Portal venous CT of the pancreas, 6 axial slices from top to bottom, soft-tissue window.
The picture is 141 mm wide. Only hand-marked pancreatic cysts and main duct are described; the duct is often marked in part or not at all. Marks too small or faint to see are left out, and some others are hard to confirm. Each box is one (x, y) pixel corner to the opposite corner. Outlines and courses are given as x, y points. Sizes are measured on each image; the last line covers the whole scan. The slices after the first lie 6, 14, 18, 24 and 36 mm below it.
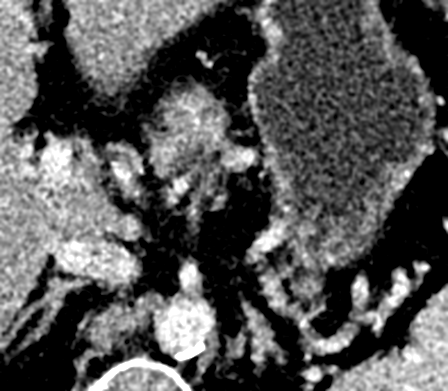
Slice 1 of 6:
There is a pancreatic cystic lesion, measuring about 6 by 3 mm on this slice. Cyst: (179, 149) to (196, 158).
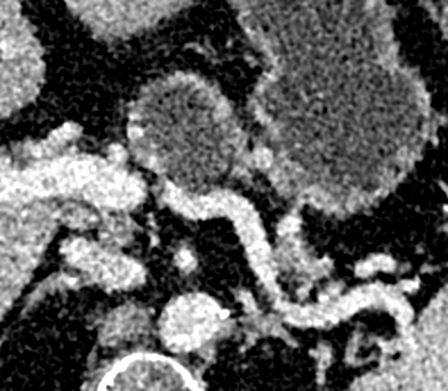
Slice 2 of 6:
This slice shows a cystic lesion in the pancreas, about 3.5 x 2.3 cm. Cyst at (138, 85) to (234, 186).
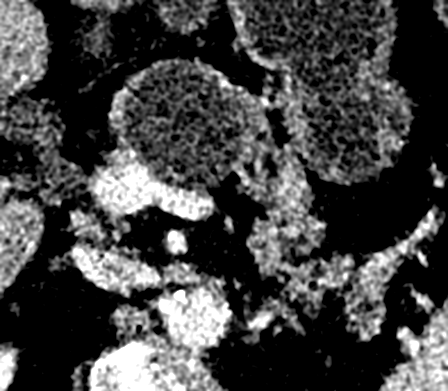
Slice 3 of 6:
There is a pancreatic cystic lesion, measuring about 4.1 x 3.4 cm on this slice. Its attenuation is about 10 HU. Position of the cyst: (124, 64) to (242, 189).
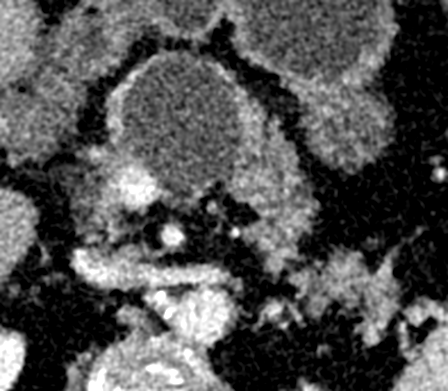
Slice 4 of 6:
There is a pancreatic cystic lesion, measuring about 43 by 38 mm on this slice. Position of the cyst: (122, 57) to (243, 192).
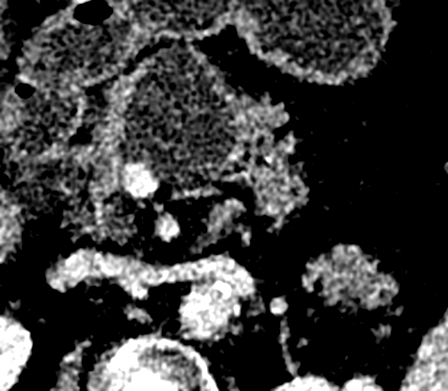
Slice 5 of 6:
A cystic lesion is seen in the pancreas; it measures about 43 by 36 mm here. Position of the cyst: (122, 48) to (236, 184).
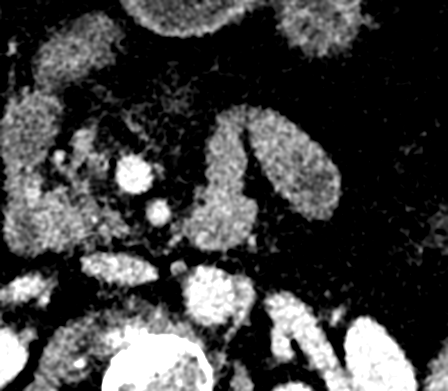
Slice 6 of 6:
This slice shows a cystic lesion in the pancreas, about 5 mm. Cyst at (172, 91) to (184, 107).
IMPRESSION: One cystic lesion in the pancreas, 52 mm.